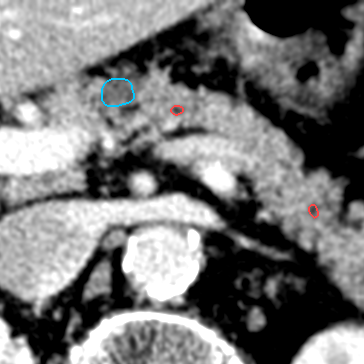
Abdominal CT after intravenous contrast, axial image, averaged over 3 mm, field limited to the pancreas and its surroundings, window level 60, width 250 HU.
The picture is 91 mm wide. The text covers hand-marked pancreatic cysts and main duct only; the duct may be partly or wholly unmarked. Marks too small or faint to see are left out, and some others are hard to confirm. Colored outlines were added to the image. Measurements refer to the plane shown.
FINDINGS: The blue outline marks a pancreatic cyst. The red outline marks the main pancreatic duct. There is a pancreatic cyst, measuring about 8 x 7 mm on this slice. Its attenuation is about 45 HU. The main duct is cut in two separate segments on this slice, about 2 mm in diameter.
Impression: Cyst in the pancreas. Main duct up to about 2 mm wide where seen.